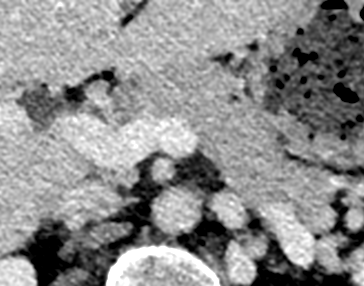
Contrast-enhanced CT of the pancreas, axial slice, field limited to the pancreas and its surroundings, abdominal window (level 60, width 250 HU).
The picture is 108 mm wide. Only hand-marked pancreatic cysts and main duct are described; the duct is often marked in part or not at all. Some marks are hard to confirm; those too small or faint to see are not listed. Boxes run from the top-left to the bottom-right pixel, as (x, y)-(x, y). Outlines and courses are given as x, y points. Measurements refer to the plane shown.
Findings: There is a pancreatic cyst, measuring about 3 mm on this slice. Position of the cyst: (233, 98).
Conclusion: Pancreatic cyst, up to 3 mm.